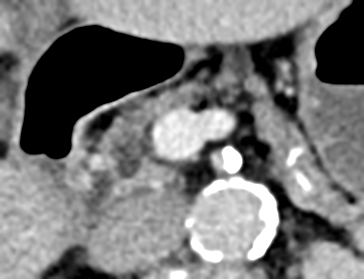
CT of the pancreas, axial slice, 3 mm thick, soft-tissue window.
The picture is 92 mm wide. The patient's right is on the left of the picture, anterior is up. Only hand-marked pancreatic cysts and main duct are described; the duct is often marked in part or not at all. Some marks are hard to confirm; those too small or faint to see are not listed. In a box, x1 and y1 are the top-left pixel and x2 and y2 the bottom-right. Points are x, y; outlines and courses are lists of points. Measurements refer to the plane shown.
There are two pancreatic cysts in view. They are listed from left to right on the picture. The first measures about 8 x 6 mm. The second measures about 5 mm. First cyst: x1=227 y1=50 x2=251 y2=76. Second cyst: (258, 163).